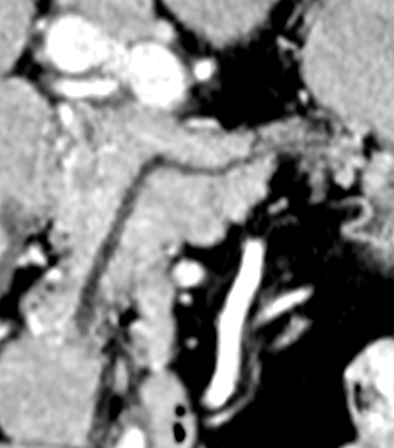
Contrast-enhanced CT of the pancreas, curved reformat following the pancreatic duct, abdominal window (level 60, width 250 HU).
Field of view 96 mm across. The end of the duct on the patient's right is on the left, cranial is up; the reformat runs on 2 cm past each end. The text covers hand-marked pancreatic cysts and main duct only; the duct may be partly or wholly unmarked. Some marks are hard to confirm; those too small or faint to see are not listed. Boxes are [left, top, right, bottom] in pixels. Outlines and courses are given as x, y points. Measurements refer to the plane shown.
On this image: The main pancreatic duct can be followed for about 70 mm in one stretch, and one shorter segment is also cut; it is 1 to 4 mm in diameter. The first duct segment runs through 82,329 95,274 118,222 139,181 196,170 254,155. Second duct segment: (289, 143).
Conclusion: Main pancreatic duct up to about 4 mm in this view.